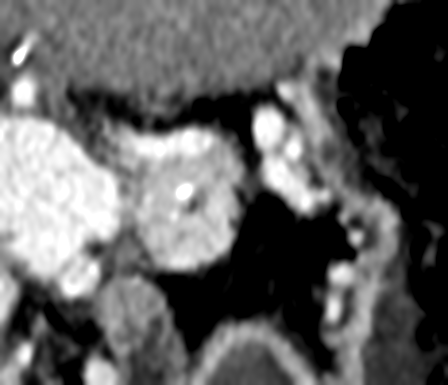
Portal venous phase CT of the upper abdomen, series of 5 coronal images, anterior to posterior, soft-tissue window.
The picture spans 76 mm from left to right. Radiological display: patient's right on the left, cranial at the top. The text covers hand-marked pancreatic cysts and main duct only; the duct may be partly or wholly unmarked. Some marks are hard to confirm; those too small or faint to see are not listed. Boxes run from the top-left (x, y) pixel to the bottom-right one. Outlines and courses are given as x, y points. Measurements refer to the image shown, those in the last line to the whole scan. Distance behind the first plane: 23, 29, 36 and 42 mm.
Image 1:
This plane does not pass through a cyst. The main duct crosses this plane, about 3 mm in caliber. Main duct at (198, 201).
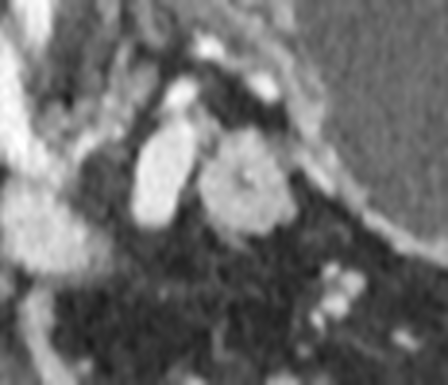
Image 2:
This plane does not pass through a cyst. The main duct crosses this plane, about 2 mm wide. Main duct: (241, 180).
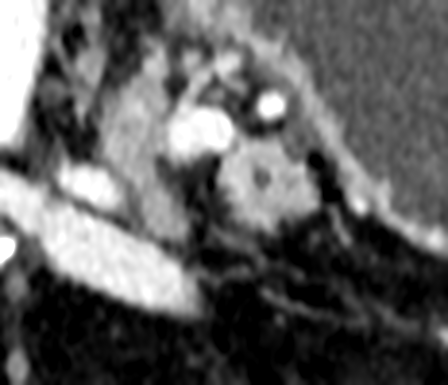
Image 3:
No pancreatic cyst is seen on this plane. The main duct crosses this plane, about 4 mm in caliber. Position of the main duct: (262, 178).
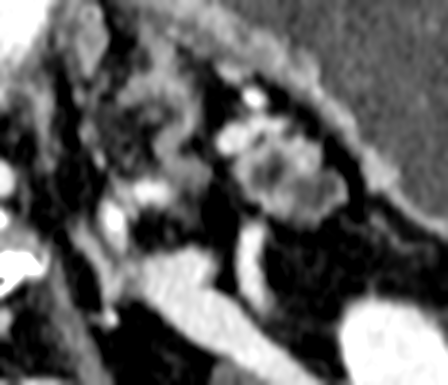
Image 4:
A cyst is seen in the pancreas; it measures about 12 x 6 mm here. The main duct crosses this plane, about 5 mm wide. Outline of the cyst: 326,165 334,166 340,173 335,189 316,211 293,219 290,209 297,182. Position of the main duct: (268, 175).
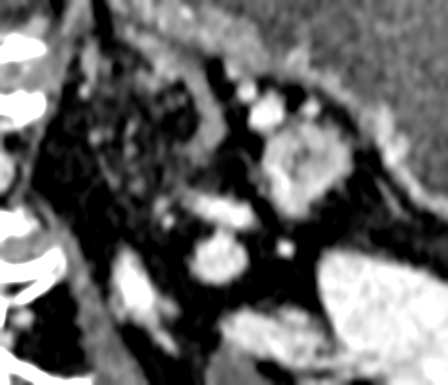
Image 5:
No pancreatic cyst is seen on this plane. The main duct crosses this plane, about 3 mm in diameter. Position of the main duct: (303, 155).
Impression: One cyst in the pancreas, 12 mm. Main pancreatic duct up to about 5 mm.